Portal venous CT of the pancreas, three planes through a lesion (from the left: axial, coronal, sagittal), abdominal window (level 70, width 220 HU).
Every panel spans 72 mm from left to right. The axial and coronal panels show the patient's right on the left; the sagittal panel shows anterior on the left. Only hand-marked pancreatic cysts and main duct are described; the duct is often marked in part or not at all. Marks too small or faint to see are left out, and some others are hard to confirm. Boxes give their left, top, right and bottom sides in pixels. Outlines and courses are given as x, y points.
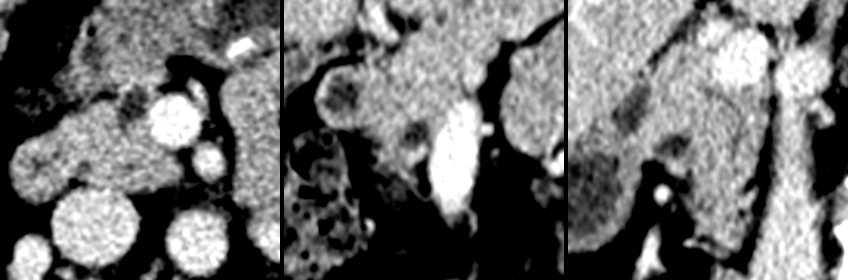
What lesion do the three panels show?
The three planes cross in a pancreatic cystic lesion. On these planes it measures about 8 mm transverse, 11 mm anteroposterior and 6 mm craniocaudal. It measures about -5 HU. Cyst on the axial panel at left=117, top=86, right=147, bottom=128. Cyst on the coronal panel at left=402, top=122, right=430, bottom=146. Cyst on the sagittal panel at left=654, top=135, right=689, bottom=158.